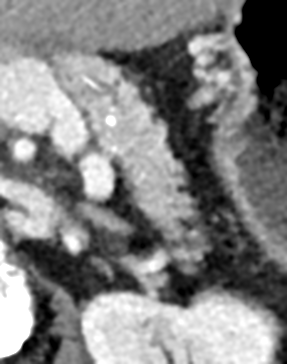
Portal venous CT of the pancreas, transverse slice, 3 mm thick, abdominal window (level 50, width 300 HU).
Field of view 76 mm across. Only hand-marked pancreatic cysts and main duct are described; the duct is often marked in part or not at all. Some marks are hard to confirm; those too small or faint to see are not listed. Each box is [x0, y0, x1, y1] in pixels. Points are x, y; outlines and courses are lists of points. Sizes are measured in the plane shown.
- Main duct: An 8 mm stretch of the main pancreatic duct lies in the plane, about 2 mm wide.
- Position: The main duct runs through 102,84 115,99.
- Impression: Main duct up to about 2 mm wide where seen.